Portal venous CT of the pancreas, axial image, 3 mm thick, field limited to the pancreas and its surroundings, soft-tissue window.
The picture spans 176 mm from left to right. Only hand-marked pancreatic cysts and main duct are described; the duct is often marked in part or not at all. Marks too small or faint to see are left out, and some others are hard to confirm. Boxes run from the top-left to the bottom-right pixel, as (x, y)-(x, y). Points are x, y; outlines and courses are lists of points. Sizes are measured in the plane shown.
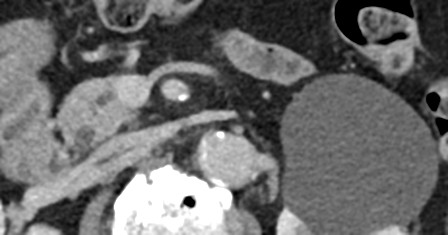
There is a pancreatic cystic lesion, measuring about 8 x 5 mm on this slice. The main duct crosses this plane, about 2 mm wide. Cyst: (95, 92)-(112, 106). Position of the main duct: (92, 108).